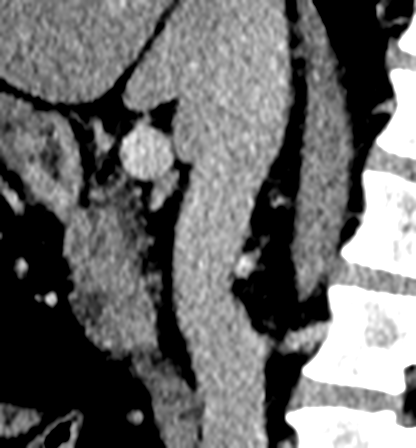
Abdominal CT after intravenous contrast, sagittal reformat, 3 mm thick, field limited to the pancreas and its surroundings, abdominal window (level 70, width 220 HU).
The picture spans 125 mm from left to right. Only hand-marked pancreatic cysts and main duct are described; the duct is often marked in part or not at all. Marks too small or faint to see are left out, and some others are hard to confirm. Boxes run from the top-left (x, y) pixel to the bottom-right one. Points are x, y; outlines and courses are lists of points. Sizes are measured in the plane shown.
{"cysts": "There is a pancreatic cystic lesion, measuring about 12 by 9 mm on this plane.", "measurements": "Its attenuation is about 10 HU.", "position": "The edge of the cyst runs through 80,289 87,292 99,290 101,293 103,309 95,323 92,323 91,319 80,308 72,303 72,300.", "impression": "12 mm cystic lesion in the pancreas."}